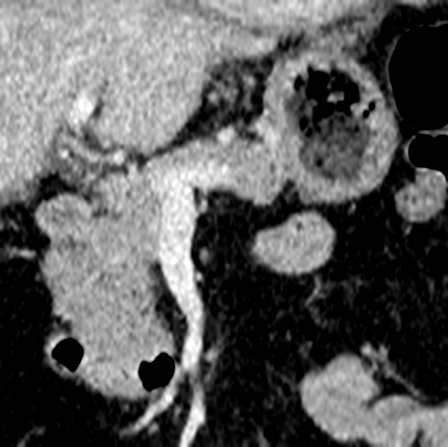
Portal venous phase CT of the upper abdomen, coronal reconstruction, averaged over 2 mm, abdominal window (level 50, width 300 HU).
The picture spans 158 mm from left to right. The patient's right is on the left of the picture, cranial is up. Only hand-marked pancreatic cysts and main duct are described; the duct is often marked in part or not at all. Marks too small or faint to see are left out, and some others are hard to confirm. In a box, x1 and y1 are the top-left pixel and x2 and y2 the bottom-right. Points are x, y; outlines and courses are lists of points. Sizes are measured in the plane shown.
FINDINGS: No pancreatic cyst is seen on this plane. The main pancreatic duct is cut across, about 2 mm wide. Main duct: (271, 167).
Impression: Main duct up to about 2 mm wide where seen.